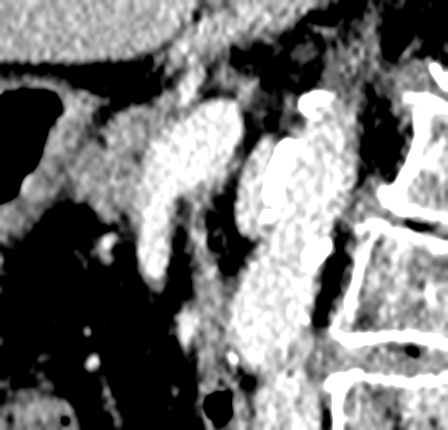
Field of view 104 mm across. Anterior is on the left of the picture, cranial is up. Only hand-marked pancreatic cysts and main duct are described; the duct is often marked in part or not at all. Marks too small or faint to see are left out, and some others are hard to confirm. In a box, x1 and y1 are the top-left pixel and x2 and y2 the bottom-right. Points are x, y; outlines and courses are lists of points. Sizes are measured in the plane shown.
Abdominal CT, portal venous phase, sagittal reformatted image, 3 mm slab, field limited to the pancreas and its surroundings, window level 70, width 220 HU.
This plane does not pass through a cyst. The main duct crosses this plane, about 3 mm in caliber. Main duct: (136, 155).